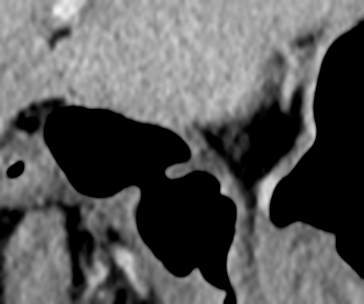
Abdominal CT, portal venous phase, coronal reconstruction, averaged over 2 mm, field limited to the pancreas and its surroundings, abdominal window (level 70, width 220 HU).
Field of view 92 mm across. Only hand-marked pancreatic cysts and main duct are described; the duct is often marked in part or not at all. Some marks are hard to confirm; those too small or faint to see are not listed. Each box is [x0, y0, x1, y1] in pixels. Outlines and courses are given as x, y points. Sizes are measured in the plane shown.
On this image: This plane shows a cyst in the pancreas, about 6 by 5 mm. Cyst: [229, 135, 247, 157].
Impression: Cyst in the pancreas.